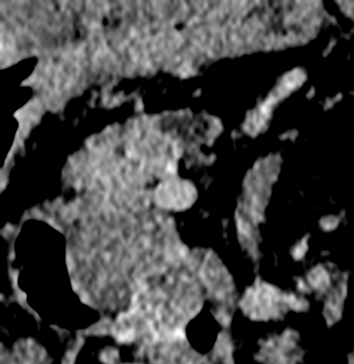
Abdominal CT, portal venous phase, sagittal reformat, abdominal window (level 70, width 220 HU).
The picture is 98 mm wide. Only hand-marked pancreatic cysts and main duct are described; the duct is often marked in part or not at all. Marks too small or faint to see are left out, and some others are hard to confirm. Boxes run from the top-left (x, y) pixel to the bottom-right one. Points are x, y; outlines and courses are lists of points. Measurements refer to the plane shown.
On this image: Pancreatic cystic lesion, about 15 x 12 mm in this plane. Its attenuation is about 5 HU. The main duct crosses this plane, about 2 mm in caliber. Outline of the cyst: 193,112 202,114 211,124 205,132 205,142 190,157 187,157 183,151 183,143 169,133 162,131 159,127 162,119 167,115 188,115. Main duct at (120, 150).
Impression: 15 mm cystic lesion in the pancreas. Main pancreatic duct up to about 2 mm in this view.